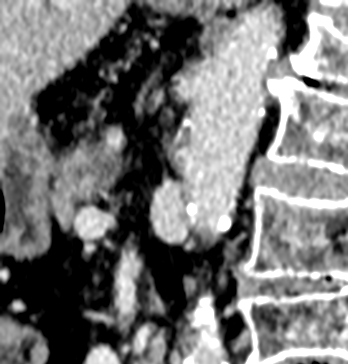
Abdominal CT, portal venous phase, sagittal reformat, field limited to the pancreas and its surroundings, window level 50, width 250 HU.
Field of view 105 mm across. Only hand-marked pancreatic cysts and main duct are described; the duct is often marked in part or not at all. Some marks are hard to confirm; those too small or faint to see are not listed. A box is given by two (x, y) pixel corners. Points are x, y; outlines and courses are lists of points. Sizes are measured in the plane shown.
The main duct crosses this plane, about 2 mm wide. Main duct: (79, 173).